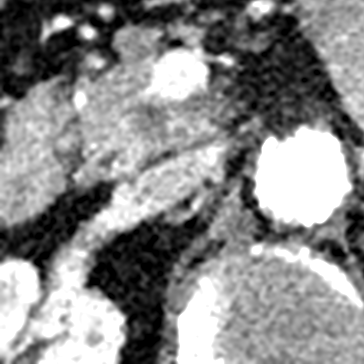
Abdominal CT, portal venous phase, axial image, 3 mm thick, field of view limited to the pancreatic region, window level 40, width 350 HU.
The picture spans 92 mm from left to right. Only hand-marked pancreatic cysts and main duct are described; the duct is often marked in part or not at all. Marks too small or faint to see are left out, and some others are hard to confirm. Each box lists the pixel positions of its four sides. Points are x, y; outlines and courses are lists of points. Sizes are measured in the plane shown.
{"cysts": "Two pancreatic cysts are seen on this slice. They are listed from left to right on the picture. The first measures about 10 x 8 mm. The second measures about 11 by 5 mm.", "measurements": "The first measures about 50 HU.", "position": "The edge of the first cyst runs through (140, 105) (152, 105) (161, 110) (163, 114) (160, 126) (162, 135) (148, 137) (134, 129) (133, 110). The edge of the second cyst runs through (213, 90) (221, 90) (222, 92) (221, 99) (216, 103) (208, 105) (198, 112) (182, 110) (182, 103) (190, 96) (206, 94).", "impression": "Two pancreatic cysts in this view."}